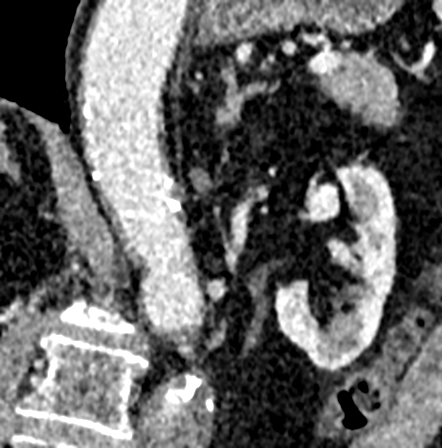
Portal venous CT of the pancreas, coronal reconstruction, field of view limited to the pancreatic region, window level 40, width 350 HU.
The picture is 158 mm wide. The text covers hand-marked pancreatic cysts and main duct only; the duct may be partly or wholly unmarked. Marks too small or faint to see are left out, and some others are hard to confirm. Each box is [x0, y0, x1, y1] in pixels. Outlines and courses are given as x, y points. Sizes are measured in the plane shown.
FINDINGS: Pancreatic cyst, about 5 mm in this plane. Cyst: [333, 64, 345, 76].
Summary: 5 mm cyst in the pancreas.